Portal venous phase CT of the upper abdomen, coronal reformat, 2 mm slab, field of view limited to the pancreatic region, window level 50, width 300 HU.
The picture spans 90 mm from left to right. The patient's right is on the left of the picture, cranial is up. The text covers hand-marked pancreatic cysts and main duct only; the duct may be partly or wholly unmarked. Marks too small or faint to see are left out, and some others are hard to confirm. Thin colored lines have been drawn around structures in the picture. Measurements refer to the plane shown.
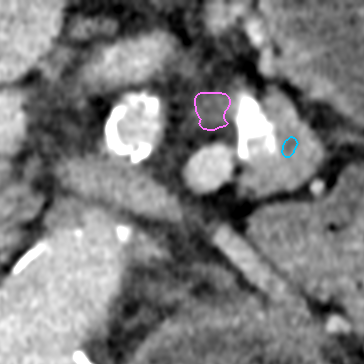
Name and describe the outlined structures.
The pink outline marks a pancreatic cyst. The structure outlined in blue is the main pancreatic duct. There is a pancreatic cyst, measuring about 10 x 9 mm on this plane. The main pancreatic duct is cut across, about 4 mm in diameter.